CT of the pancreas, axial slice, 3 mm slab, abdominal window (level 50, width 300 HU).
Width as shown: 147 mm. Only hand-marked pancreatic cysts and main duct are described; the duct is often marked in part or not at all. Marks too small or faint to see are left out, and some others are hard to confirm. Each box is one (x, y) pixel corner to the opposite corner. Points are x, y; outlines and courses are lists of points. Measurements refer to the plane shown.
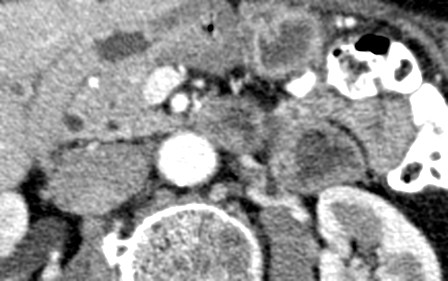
FINDINGS: This slice does not pass through a cyst. The main pancreatic duct is cut across, about 3 mm in diameter. Main duct: (111, 125).
Summary: Main duct up to about 3 mm wide where seen.